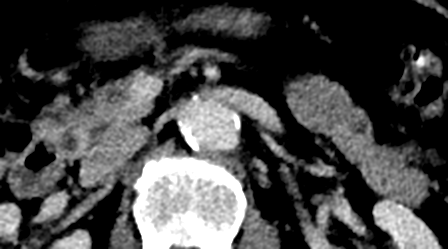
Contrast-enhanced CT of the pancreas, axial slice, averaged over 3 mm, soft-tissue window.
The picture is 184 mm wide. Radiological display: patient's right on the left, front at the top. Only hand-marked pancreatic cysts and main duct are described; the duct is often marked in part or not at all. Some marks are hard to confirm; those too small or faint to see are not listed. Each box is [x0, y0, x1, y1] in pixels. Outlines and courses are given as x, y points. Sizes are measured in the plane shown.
This slice does not pass through a cyst. The main pancreatic duct is cut across, about 4 mm in diameter. Main duct at (104, 126).